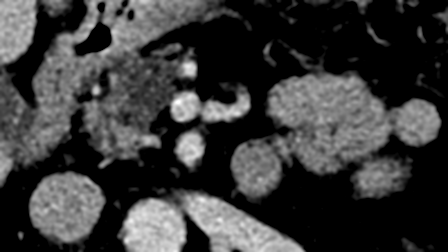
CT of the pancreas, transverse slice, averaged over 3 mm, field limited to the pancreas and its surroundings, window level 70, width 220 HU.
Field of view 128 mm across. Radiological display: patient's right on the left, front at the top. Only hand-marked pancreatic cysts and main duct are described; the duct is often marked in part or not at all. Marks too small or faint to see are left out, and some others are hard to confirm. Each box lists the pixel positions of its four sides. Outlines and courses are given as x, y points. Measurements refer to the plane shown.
- Cysts: A cystic lesion is seen in the pancreas; it measures about 2.2 x 1.6 cm here.
- Measurements: It measures about 10 HU.
- Position: The edge of the cyst runs through (151, 59) (159, 59) (170, 66) (175, 92) (169, 103) (151, 123) (148, 131) (143, 132) (132, 125) (121, 123) (117, 119) (117, 113) (126, 97) (121, 82) (121, 73) (123, 69) (138, 61).
- Impression: Cystic lesion in the pancreas.